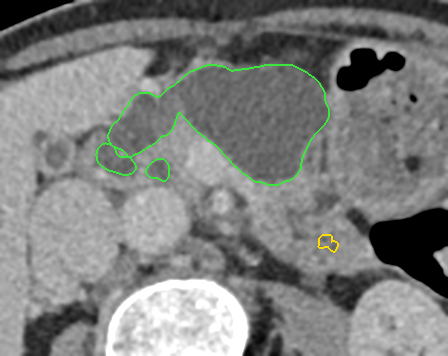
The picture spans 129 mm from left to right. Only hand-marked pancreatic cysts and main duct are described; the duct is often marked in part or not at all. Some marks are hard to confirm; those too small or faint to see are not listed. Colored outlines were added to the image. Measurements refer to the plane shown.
Contrast-enhanced CT of the pancreas, axial slice, abdominal window (level 40, width 350 HU).
FINDINGS: The structure outlined in green is a cystic lesion of the pancreas. The yellow outline marks the main pancreatic duct. A single pancreatic lesion appears as three separate cystic areas that join on other planes. From left to right on the picture: The first is about 12 x 6 mm. The second is about 6 mm. The third is about 64 x 34 mm. The first and third are under 3 mm apart and together measure about 68 x 38 mm. The third measures about 10 HU. The main duct crosses this plane, about 4 mm wide.
Impression: Cyst in the pancreas. Main pancreatic duct up to about 4 mm in this view.